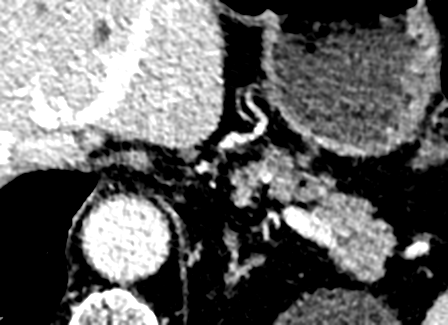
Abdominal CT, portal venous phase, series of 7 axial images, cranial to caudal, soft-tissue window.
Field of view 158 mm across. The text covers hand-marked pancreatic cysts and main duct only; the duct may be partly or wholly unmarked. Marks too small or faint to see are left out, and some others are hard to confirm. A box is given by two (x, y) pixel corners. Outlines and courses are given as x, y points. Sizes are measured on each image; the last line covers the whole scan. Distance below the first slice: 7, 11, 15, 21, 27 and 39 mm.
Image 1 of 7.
Pancreatic cyst, about 5 mm in this plane. Cyst: (342, 241).
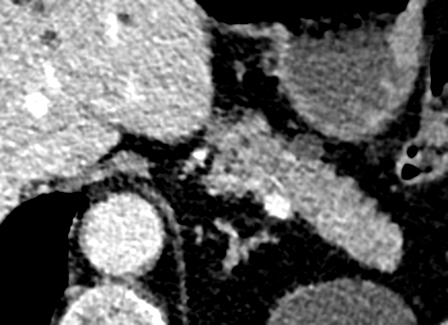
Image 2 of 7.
There is a pancreatic cyst, measuring about 12 x 10 mm on this slice. It measures about 5 HU. The main pancreatic duct is cut across, about 2 mm in diameter. Cyst: (291, 135)-(322, 160). Main duct at (275, 164).
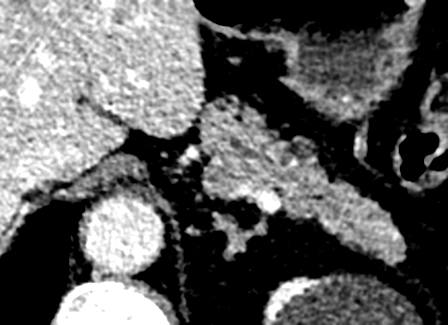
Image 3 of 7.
A cyst is seen in the pancreas; it measures about 8 x 4 mm here. The main duct crosses this plane, about 2 mm in diameter. Cyst at (288, 141)-(311, 153). Main duct at (292, 178).
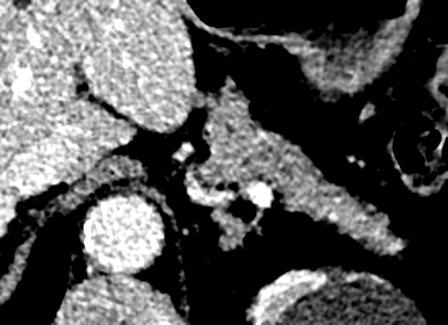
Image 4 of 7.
The main duct crosses this plane, about 3 mm in caliber. Position of the main duct: (228, 126).
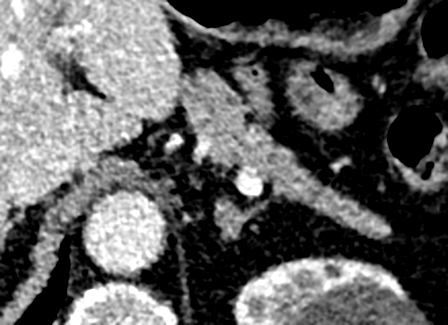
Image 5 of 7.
This slice does not pass through a cyst. The main duct is cut in two separate segments on this slice, about 3 mm in caliber. First duct segment at (212, 110). Course of the second duct segment: (231, 134) (249, 149).
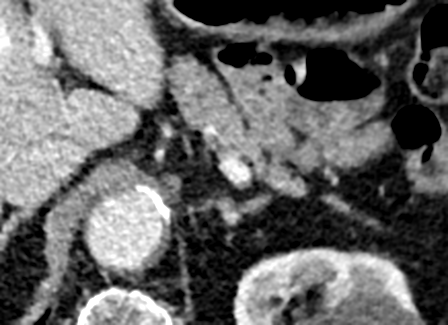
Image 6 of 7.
No pancreatic cyst is seen on this slice. The main duct crosses this plane, about 3 mm wide. Main duct: (199, 96).
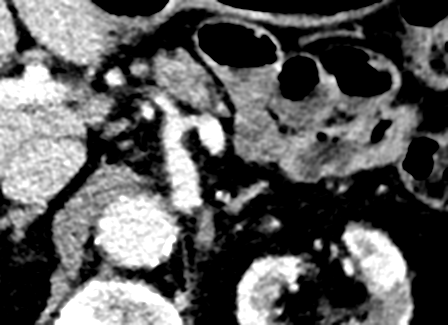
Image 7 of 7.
This slice does not pass through a cyst. The main pancreatic duct is cut across, about 3 mm wide. Main duct at (175, 80).
IMPRESSION: Two pancreatic cysts; the largest measures up to 16 mm. Main pancreatic duct up to about 3 mm.